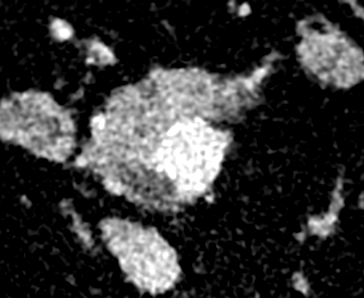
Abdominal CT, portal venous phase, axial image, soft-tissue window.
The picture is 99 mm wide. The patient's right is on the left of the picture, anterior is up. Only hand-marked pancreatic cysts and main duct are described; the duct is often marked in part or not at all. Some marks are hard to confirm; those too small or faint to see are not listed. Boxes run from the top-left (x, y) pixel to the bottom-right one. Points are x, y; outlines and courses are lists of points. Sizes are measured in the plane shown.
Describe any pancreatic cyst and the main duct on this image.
This slice shows two cystic lesions in the pancreas. They are listed from left to right, the upper first where one lies above another. The first measures about 3 mm. The second is about 17 by 8 mm. The attenuation of the second is about 15 HU. Position of the first cyst: (138, 131). The edge of the second cyst runs through 121,163 127,164 135,172 138,173 146,168 152,170 159,177 166,178 173,185 172,193 159,200 144,199 131,190 119,178 118,170.